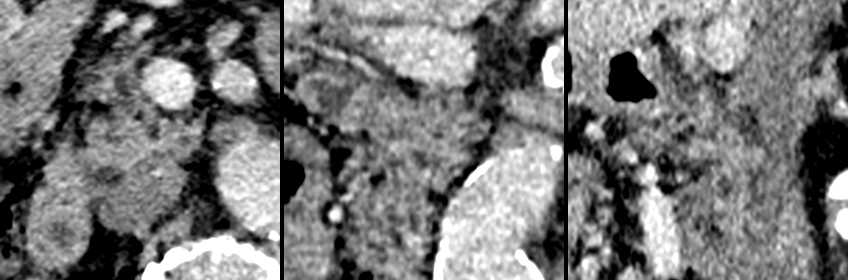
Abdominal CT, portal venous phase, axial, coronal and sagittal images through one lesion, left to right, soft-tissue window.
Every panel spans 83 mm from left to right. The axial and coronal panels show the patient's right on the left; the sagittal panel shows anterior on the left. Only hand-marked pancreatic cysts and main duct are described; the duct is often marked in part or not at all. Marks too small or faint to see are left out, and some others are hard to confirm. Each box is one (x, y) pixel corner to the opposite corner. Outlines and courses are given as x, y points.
- Lesion: Pancreatic cyst, seen in three planes. On these planes it measures about 7 mm transverse, 6 mm anteroposterior and 5 mm craniocaudal.
- Position: Position of the cyst on the axial panel: (101, 129) to (122, 144). Cyst on the coronal panel: (385, 126) to (405, 143). Cyst on the sagittal panel at (700, 125) to (718, 142).
- Impression: Pancreatic cyst, up to 7 mm.